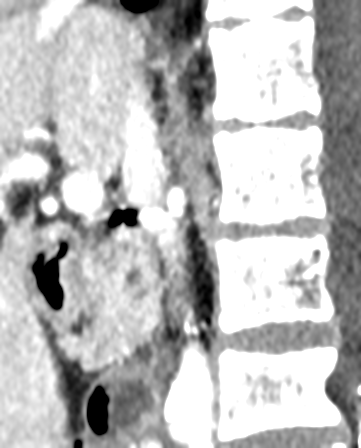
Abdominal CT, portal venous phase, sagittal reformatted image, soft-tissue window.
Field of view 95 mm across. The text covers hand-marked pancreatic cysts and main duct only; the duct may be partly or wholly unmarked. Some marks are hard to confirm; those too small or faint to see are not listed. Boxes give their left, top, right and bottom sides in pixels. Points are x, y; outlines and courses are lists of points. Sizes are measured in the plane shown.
This plane shows a cyst in the pancreas, about 7 x 4 mm. Cyst: left=70, top=311, right=92, bottom=336.